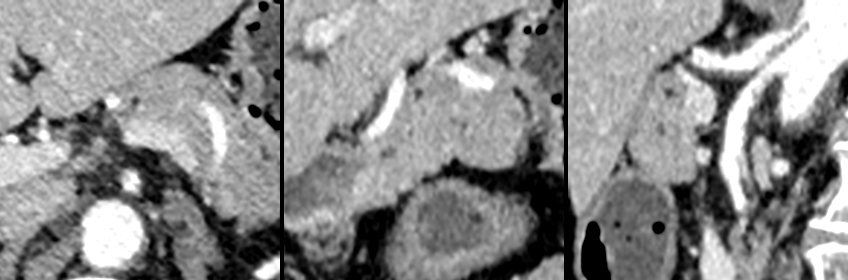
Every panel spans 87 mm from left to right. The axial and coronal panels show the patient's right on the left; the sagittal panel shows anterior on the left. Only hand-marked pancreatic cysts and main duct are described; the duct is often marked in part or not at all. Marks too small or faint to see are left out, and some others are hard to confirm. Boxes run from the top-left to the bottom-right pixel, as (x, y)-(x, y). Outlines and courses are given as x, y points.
Portal venous CT of the pancreas, axial, coronal and sagittal images through one lesion, left to right, abdominal window (level 50, width 300 HU).
FINDINGS: All three panels show a cyst in the pancreas. Dimensions on these planes: 3 (transverse) x 3 (AP) x 4 (craniocaudal) mm. The main pancreatic duct is visible on the coronal and sagittal panels, about 3 mm in caliber. The lesion lies about 8 mm from the main pancreatic duct. Cyst on the axial panel at (134, 101). Cyst on the coronal panel: (418, 91). Position of the cyst on the sagittal panel: (669, 92).
IMPRESSION: Pancreatic cyst, up to 4 mm.